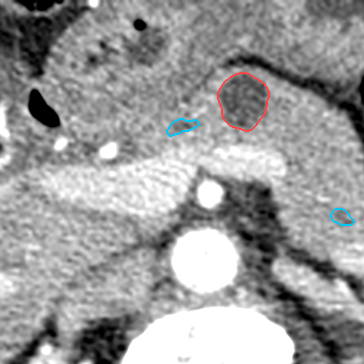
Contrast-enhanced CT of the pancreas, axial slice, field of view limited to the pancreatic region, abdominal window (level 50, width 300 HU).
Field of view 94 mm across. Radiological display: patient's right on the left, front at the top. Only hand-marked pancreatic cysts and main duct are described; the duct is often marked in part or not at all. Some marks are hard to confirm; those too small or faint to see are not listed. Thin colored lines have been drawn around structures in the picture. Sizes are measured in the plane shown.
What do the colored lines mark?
The red outline marks a pancreatic cyst. The blue outline marks the main pancreatic duct. This slice shows a cystic lesion in the pancreas, about 15 x 13 mm. Its attenuation is about 15 HU; the surrounding tissue measures about 95 HU. The main pancreatic duct meets this plane in two places, about 3 mm in caliber.